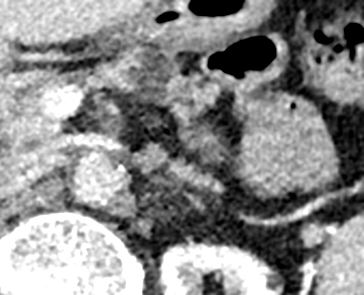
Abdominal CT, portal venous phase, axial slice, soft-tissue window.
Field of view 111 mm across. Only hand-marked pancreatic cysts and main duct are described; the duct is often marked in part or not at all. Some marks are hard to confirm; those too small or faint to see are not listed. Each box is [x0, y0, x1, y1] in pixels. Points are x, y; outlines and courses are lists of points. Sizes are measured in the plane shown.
Description: Two pancreatic cystic lesions are seen on this slice. They are listed from left to right on the picture. The first measures about 4 mm. The picture's edge cuts through the first. The second is about 18 x 15 mm. The attenuation of the second is about 15 HU. An 11 mm stretch of the main pancreatic duct lies in the plane, about 2 mm wide. First cyst at (3, 143). Second cyst: [123, 49, 172, 104]. Course of the main duct: 17,94 40,83.
Impression: Two cystic lesions of the pancreas on this image. Main pancreatic duct up to about 2 mm in this view.